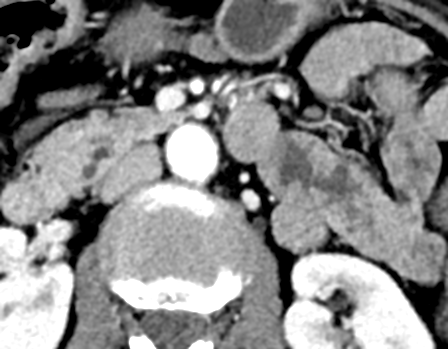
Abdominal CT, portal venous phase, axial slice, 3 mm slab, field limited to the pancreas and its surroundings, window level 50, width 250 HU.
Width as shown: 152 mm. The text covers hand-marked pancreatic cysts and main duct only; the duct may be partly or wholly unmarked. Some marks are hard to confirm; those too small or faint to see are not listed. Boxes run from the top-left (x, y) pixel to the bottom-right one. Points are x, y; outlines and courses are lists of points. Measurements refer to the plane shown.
This slice does not pass through a cyst. The main duct crosses this plane, about 4 mm in diameter. Position of the main duct: (103, 152).